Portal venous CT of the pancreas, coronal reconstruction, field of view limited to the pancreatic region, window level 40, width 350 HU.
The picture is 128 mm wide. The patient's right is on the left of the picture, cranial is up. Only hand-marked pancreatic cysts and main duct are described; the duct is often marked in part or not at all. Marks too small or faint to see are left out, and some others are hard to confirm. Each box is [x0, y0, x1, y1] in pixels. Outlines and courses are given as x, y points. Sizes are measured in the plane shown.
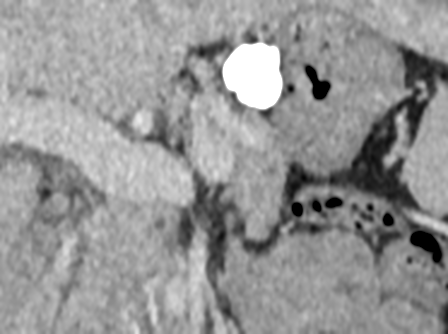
FINDINGS: There is a pancreatic cystic lesion, measuring about 5 mm on this plane. Position of the cyst: (159, 224).
Conclusion: Pancreatic cystic lesion, up to 5 mm.